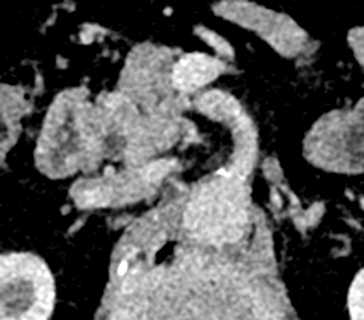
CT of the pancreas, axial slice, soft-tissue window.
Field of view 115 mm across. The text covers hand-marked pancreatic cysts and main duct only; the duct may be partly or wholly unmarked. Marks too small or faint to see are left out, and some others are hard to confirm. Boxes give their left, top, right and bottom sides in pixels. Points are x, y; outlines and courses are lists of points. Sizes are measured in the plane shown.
On this image: There is a pancreatic cyst, measuring about 5 mm on this slice. Cyst: (160, 98).
Conclusion: Pancreatic cyst.